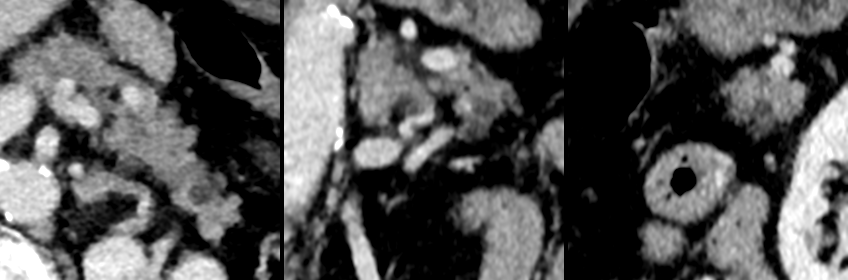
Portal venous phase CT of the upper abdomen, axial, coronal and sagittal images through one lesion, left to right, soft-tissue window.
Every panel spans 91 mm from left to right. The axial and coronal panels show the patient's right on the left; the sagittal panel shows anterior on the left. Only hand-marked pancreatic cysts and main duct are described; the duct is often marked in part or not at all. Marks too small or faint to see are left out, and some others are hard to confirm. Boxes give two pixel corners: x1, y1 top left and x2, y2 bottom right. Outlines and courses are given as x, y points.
The three planes cross in a pancreatic cyst. Dimensions on these planes: 7 (transverse) x 7 (AP) x 7 (craniocaudal) mm. It measures about 5 HU. Cyst on the axial panel at x1=189 y1=184 x2=211 y2=204. Outline of the cyst on the coronal panel: 475,96 488,98 493,102 495,111 491,116 482,118 475,114 473,110 473,99. Cyst on the sagittal panel: x1=752 y1=97 x2=772 y2=118.